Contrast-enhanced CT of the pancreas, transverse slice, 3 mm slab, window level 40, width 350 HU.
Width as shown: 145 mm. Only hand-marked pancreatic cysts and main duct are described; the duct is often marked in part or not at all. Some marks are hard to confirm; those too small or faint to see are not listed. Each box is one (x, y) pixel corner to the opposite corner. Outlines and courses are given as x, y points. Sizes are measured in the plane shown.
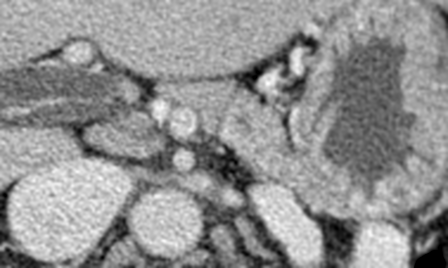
This slice does not pass through a cyst. The main pancreatic duct is cut across, about 3 mm in caliber. Main duct: (241, 120).